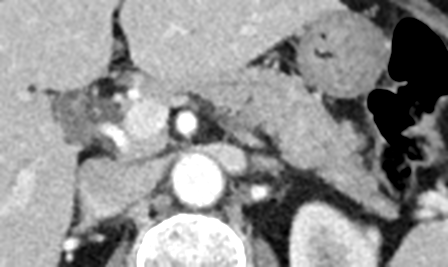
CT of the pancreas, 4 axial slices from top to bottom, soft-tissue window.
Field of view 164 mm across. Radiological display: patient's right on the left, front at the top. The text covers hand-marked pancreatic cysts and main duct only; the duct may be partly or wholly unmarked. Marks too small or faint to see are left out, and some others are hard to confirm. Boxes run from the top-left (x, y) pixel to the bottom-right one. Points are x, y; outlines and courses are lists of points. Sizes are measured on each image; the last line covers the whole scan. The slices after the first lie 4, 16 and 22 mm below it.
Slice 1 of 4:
This slice does not pass through a cyst. The main duct is cut in three separate segments on this slice, about 3 mm in diameter. Position of the first duct segment: (233, 84). Second duct segment at (311, 131). Position of the third duct segment: (325, 145).
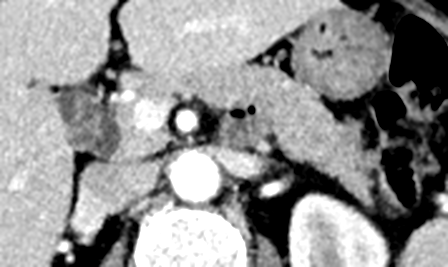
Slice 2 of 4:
This slice does not pass through a cyst. The main pancreatic duct is cut across, about 2 mm in diameter. Main duct at (318, 139).
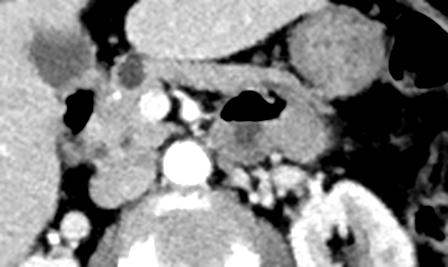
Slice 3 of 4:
A cystic lesion is seen in the pancreas; it measures about 14 x 10 mm here. Its attenuation is about 10 HU; the surrounding tissue measures about 105 HU. The main duct crosses this plane, about 4 mm in caliber. Cyst at (118, 54) to (144, 88). Main duct: (126, 141).
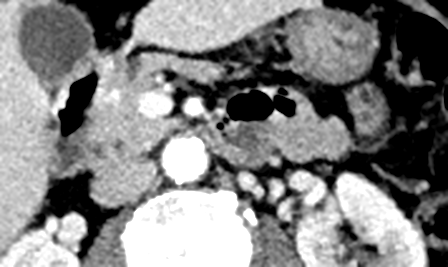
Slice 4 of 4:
This slice shows a cystic lesion in the pancreas, about 8 by 4 mm. The main pancreatic duct is cut across, about 3 mm in caliber. Cyst: (127, 58) to (139, 79). Main duct: (118, 144).
Conclusion: One cystic lesion in the pancreas, 17 mm. The main duct measures up to about 4 mm.